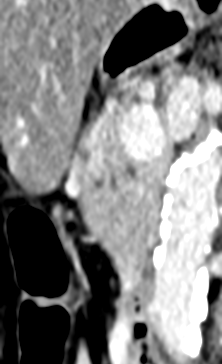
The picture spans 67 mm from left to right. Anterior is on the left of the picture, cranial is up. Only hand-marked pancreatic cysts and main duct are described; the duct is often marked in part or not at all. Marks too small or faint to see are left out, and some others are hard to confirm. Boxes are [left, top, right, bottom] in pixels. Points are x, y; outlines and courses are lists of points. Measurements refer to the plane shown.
Portal venous phase CT of the upper abdomen, sagittal reconstruction, 2 mm thick, abdominal window (level 60, width 250 HU).
- Main duct: The main duct crosses this plane, about 3 mm wide.
- Position: Main duct at (130, 170).
- Impression: Main pancreatic duct up to about 3 mm in this view.